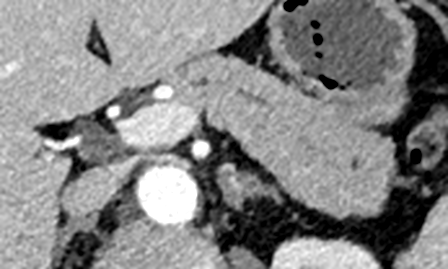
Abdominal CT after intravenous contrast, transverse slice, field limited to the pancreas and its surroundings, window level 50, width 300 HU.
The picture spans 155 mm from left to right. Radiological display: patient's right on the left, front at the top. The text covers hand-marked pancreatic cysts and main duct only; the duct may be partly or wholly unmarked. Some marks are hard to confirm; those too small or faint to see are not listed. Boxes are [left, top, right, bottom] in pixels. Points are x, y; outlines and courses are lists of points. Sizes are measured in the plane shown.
On this image: Pancreatic cyst, about 4 mm in this plane. The main duct is cut in three separate segments on this slice, about 3 mm in caliber. Cyst at (354, 164). Position of the first duct segment: (203, 81). The second duct segment runs through 241,92 271,108. Course of the third duct segment: 304,141 310,147.
IMPRESSION: Cyst in the pancreas. Main duct up to about 3 mm wide where seen.